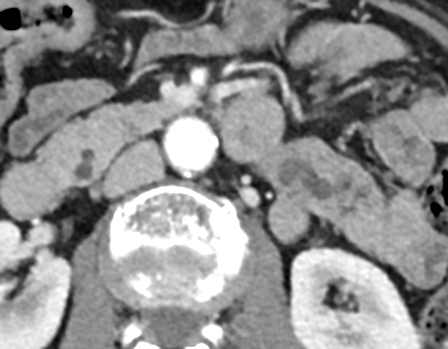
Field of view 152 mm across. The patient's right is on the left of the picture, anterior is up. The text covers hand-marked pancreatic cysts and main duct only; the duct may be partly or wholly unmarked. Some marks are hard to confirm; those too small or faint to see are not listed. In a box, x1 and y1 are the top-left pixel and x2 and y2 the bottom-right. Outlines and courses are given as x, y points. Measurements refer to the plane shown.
Abdominal CT, portal venous phase, transverse slice, averaged over 3 mm, abdominal window (level 40, width 350 HU).
FINDINGS: No pancreatic cyst is seen on this slice. The main pancreatic duct is cut across, about 4 mm in caliber. Main duct at (88, 155).
Impression: Main pancreatic duct up to about 4 mm in this view.